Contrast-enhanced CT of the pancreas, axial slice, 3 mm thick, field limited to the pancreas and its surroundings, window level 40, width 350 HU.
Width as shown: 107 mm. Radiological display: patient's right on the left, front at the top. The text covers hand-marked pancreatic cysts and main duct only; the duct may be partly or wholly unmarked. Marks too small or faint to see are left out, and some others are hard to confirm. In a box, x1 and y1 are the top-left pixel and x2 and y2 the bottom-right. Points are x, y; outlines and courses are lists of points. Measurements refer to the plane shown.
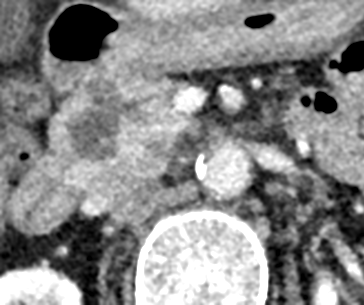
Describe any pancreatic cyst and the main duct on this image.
This slice shows a cyst in the pancreas, about 23 x 13 mm. It measures about 25 HU. Position of the cyst: x1=66 y1=82 x2=120 y2=154.